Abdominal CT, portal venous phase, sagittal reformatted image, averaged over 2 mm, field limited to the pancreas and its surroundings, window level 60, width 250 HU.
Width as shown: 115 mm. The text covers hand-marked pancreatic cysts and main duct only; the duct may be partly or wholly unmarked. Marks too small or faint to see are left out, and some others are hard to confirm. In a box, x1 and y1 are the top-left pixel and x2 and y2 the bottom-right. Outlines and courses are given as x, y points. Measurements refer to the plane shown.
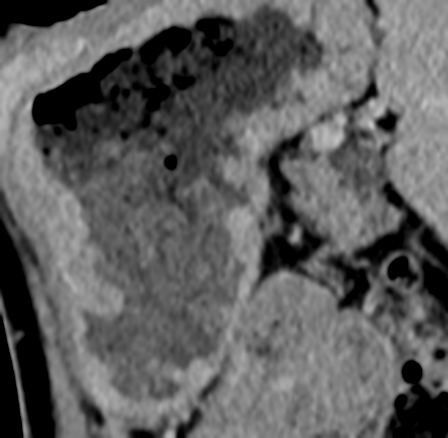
A cyst is seen in the pancreas; it measures about 14 by 7 mm here. Its attenuation is about 15 HU. The edge of the cyst runs through 347,154 351,154 355,159 363,163 377,181 371,188 370,197 364,203 358,201 351,183 340,171.